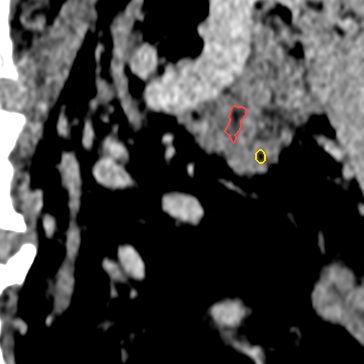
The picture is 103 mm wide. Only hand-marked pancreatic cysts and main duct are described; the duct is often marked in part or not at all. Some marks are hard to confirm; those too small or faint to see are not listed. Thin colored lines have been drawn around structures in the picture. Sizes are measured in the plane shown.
Abdominal CT after intravenous contrast, coronal reconstruction, field limited to the pancreas and its surroundings, abdominal window (level 70, width 220 HU).
- Outlines: The structure outlined in yellow is a cystic lesion of the pancreas. The structure outlined in red is the main pancreatic duct.
- Cysts: There is a pancreatic cystic lesion, measuring about 3 mm on this plane.
- Measurements: It lies about 8 mm from the main duct.
- Main duct: A 10 mm stretch of the main pancreatic duct lies in the plane, about 3 mm wide.
- Impression: Cystic lesion in the pancreas. Main duct up to about 3 mm wide where seen.